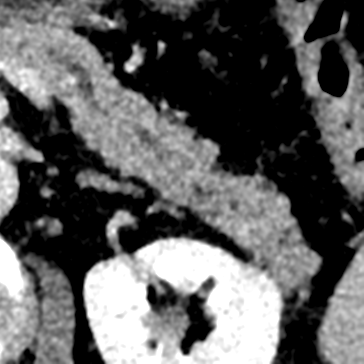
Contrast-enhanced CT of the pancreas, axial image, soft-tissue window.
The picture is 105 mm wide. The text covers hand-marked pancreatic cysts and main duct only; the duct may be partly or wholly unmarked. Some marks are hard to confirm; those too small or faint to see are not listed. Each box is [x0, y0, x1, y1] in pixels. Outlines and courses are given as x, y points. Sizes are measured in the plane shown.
{"cysts": "Pancreatic cyst, about 3 mm in this plane.", "main duct": "The main pancreatic duct meets this plane in five places, about 3 mm in diameter.", "position": "Cyst at (234, 205). Course of the first duct segment: 75,68 88,93. Position of the second duct segment: (94, 104). Third duct segment at (144, 135). Fourth duct segment at (161, 156). Position of the fifth duct segment: (199, 191).", "impression": "Cyst in the pancreas. Main duct up to about 3 mm wide where seen."}